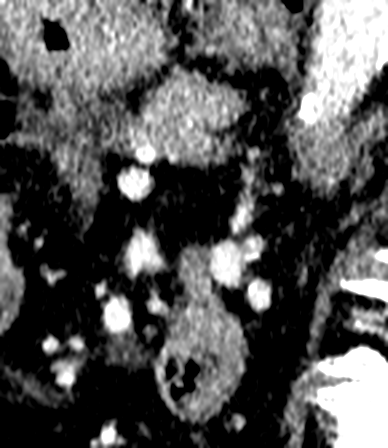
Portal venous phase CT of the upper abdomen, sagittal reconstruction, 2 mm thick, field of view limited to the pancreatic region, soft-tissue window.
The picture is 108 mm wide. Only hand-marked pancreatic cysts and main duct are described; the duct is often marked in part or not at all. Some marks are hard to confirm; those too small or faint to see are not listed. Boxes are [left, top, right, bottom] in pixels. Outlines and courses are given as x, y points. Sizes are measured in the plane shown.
This plane shows a cyst in the pancreas, about 15 x 10 mm. Cyst: [96, 334, 148, 367].